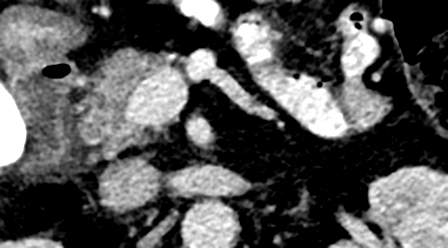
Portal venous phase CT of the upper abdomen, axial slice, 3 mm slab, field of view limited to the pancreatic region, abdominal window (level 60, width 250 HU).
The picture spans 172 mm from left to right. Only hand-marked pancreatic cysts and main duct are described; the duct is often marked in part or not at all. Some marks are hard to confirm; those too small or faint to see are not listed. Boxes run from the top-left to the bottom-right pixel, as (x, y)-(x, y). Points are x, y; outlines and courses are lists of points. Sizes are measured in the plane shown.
- Cysts: This slice shows a cystic lesion in the pancreas, about 4 mm.
- Main duct: The main pancreatic duct is cut across, about 2 mm in diameter.
- Position: Position of the cyst: (102, 104). Position of the main duct: (132, 75).
- Impression: Cystic lesion in the pancreas. Main duct up to about 2 mm wide where seen.